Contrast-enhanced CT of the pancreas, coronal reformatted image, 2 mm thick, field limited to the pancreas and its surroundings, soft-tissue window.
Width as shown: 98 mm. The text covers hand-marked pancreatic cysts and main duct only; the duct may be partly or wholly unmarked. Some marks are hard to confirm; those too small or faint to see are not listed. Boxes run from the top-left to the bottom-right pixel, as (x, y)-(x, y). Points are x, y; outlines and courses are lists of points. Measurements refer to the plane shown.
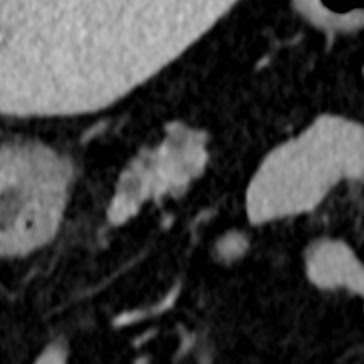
This plane shows two cysts in the pancreas. From left to right on the picture: The first is about 7 x 6 mm. The second measures about 7 by 5 mm. First cyst: (117, 178)-(140, 201). Second cyst: (166, 128)-(186, 152).